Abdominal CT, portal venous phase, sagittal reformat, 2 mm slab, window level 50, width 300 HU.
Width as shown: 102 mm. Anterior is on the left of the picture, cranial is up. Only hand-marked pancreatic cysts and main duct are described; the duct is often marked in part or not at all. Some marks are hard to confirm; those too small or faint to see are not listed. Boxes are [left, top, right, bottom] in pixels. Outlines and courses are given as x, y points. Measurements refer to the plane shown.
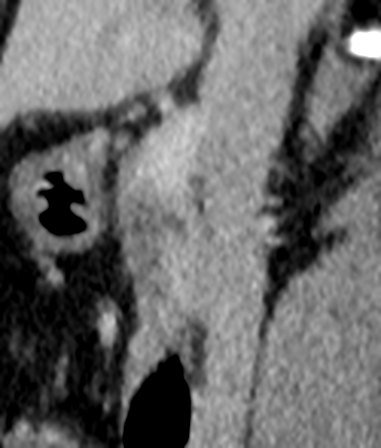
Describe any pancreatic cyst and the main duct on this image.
No pancreatic cyst is seen on this plane. The main duct is cut in two separate segments on this plane, 2 to 4 mm in caliber. First duct segment: (140, 205). Second duct segment: (177, 225).